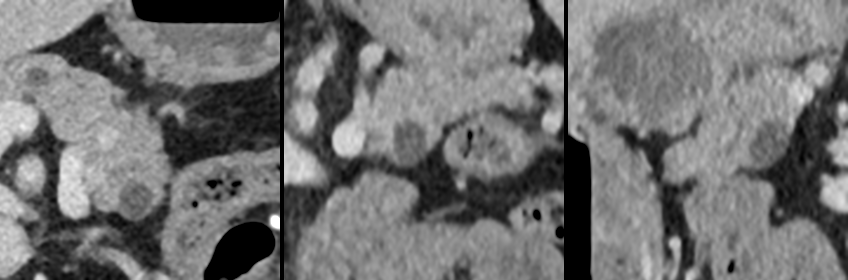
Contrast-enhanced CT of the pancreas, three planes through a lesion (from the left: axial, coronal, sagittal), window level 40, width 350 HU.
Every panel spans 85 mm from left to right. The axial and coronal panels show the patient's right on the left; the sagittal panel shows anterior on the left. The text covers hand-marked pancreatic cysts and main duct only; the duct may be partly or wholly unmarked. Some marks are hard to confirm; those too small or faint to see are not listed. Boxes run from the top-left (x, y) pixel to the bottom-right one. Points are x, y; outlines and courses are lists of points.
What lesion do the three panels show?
All three panels show a cyst in the pancreas. Here it spans about 11 mm from side to side, 11 mm from front to back and 13 mm from top to bottom. Volume: about 0.76 mL. One further cyst is also in view. The central lesion measures about 5 HU. Cyst on the axial panel at (119, 183) to (153, 216). Cyst on the coronal panel: (394, 120) to (426, 163). Position of the cyst on the sagittal panel: (749, 121) to (785, 164).